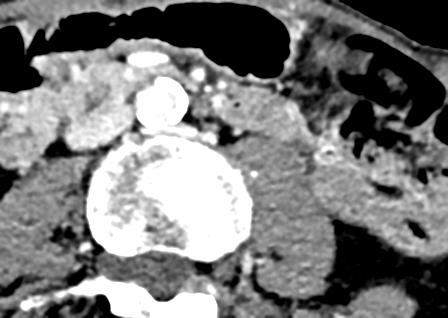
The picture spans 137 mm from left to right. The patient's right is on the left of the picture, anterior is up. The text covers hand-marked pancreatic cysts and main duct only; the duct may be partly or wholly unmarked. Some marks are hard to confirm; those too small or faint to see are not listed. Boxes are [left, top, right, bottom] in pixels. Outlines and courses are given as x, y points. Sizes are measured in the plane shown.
Contrast-enhanced CT of the pancreas, transverse slice, abdominal window (level 60, width 250 HU).
This slice does not pass through a cyst. The main duct crosses this plane, about 3 mm in diameter. Position of the main duct: (92, 104).